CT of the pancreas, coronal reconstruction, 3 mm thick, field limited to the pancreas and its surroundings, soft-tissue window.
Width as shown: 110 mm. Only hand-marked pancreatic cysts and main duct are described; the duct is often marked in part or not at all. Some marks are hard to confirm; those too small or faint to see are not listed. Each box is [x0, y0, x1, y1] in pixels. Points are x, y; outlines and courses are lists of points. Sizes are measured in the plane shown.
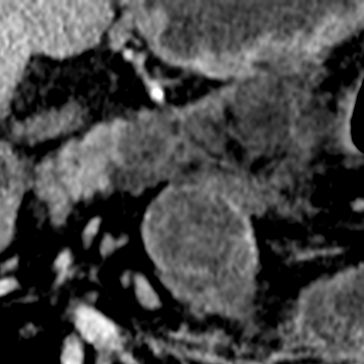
- Cysts: Pancreatic cyst, about 22 x 16 mm in this plane.
- Measurements: It measures about 15 HU.
- Position: Cyst: [116, 120, 166, 190].
- Impression: Pancreatic cyst, up to 22 mm.